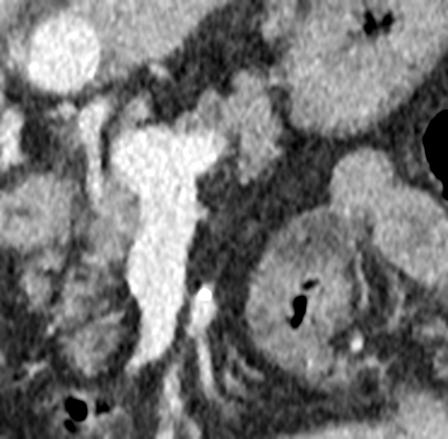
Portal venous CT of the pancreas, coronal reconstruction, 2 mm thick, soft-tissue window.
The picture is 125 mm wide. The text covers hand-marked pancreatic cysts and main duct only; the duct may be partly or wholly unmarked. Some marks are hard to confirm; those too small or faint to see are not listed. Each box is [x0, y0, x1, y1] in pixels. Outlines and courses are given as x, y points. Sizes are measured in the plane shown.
On this image: The main pancreatic duct is cut across, about 3 mm wide. Main duct at (132, 203).
Conclusion: Main duct up to about 3 mm wide where seen.